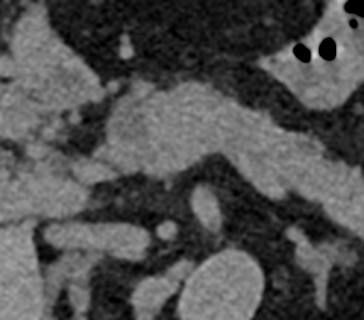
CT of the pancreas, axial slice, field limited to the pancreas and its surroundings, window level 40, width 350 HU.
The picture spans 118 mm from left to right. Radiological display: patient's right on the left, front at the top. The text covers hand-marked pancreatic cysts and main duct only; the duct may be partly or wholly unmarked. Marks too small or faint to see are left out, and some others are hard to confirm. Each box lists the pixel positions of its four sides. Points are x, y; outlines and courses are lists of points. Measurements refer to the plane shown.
{"cysts": "A cyst is seen in the pancreas; it measures about 13 by 12 mm here.", "measurements": "It measures about 10 HU.", "position": "Outline of the cyst: (128, 104) (132, 104) (144, 117) (148, 134) (143, 138) (124, 143) (114, 131) (113, 124) (117, 118) (118, 112).", "impression": "Cyst in the pancreas."}